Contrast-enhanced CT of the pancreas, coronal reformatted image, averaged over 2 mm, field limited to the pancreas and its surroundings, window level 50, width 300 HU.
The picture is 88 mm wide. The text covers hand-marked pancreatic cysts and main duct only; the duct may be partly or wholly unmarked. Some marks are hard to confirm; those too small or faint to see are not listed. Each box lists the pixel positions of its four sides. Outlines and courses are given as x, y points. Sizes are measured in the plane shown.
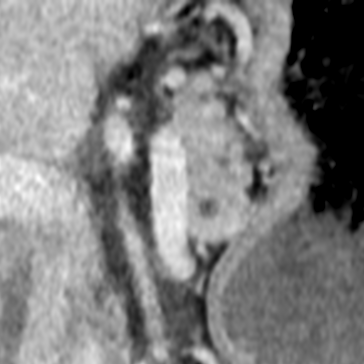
A cystic lesion is seen in the pancreas; it measures about 7 by 5 mm here. The main duct crosses this plane, about 2 mm wide. Position of the cyst: left=198, top=195, right=216, bottom=221. Main duct: (223, 161).